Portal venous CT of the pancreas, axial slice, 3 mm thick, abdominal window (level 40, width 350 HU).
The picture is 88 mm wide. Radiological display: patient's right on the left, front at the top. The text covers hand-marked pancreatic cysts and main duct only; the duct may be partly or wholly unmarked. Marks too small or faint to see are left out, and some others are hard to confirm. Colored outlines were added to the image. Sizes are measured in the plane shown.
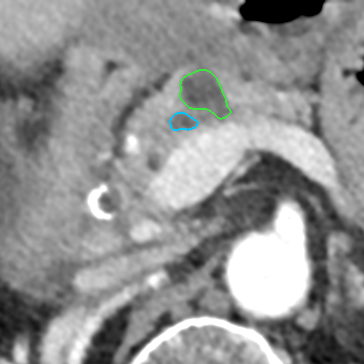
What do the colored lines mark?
The green outline marks a pancreatic cyst. The structure outlined in blue is the main pancreatic duct. A cystic lesion is seen in the pancreas; it measures about 1.4 x 1.0 cm here. Its attenuation is about 10 HU; the surrounding tissue measures about 90 HU. The main duct crosses this plane, about 4 mm wide.